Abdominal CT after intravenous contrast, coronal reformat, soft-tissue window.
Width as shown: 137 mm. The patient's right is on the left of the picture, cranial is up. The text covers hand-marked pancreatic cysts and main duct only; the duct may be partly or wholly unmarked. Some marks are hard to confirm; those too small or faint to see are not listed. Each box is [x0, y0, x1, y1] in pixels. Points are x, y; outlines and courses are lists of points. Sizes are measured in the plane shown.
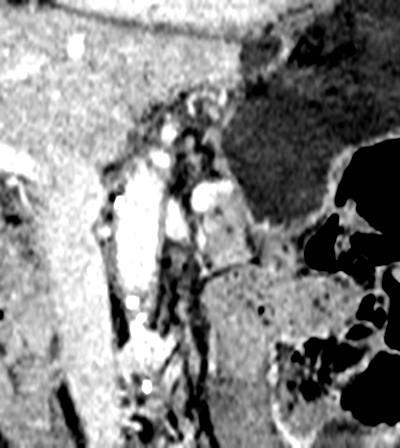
- Cysts: Pancreatic cystic lesion, about 5 mm in this plane.
- Measurements: The distance from it to the main pancreatic duct is about 4 mm.
- Main duct: The main pancreatic duct is cut across, about 2 mm wide.
- Position: Cyst at [211, 205, 222, 218]. Main duct at (228, 229).
- Impression: 5 mm cystic lesion in the pancreas. Main pancreatic duct up to about 2 mm in this view.